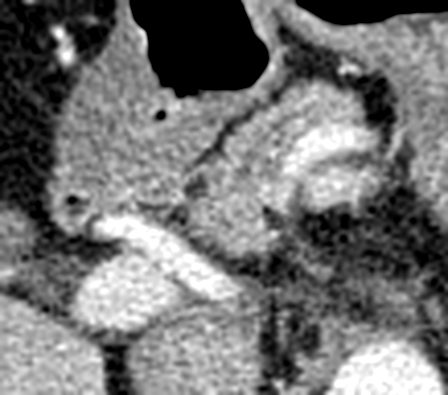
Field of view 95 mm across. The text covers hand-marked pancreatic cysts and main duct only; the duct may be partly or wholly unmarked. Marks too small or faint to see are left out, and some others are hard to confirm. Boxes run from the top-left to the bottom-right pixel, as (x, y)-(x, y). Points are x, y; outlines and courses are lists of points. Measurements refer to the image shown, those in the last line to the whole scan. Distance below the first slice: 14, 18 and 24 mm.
CT of the pancreas, series of 4 axial images, cranial to caudal, soft-tissue window.
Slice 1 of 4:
No pancreatic cyst is seen on this slice. A 25 mm stretch of the main pancreatic duct lies in the plane, about 2 mm in caliber. The main duct runs through (232, 187) (252, 152) (269, 131) (305, 110).
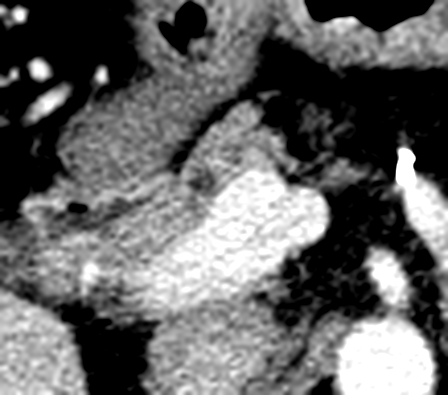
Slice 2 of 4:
Pancreatic cystic lesion, about 7 by 5 mm in this plane. Cyst: (190, 171)-(221, 196).
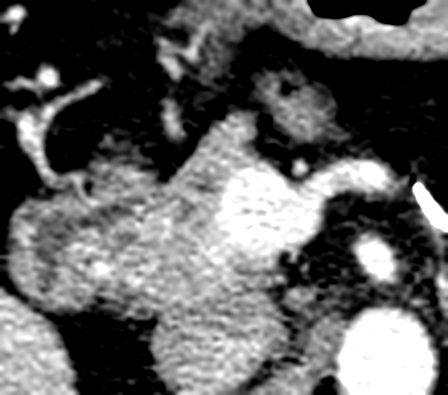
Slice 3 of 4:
There is a pancreatic cystic lesion, measuring about 4 mm on this slice. Position of the cyst: (204, 185).
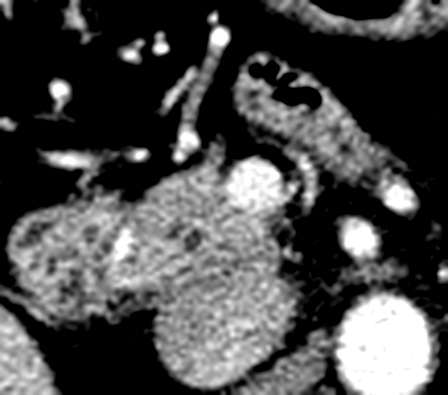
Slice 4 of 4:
Pancreatic cystic lesion, about 8 x 5 mm in this plane. Cyst: (169, 223)-(205, 250).
Conclusion: Two pancreatic cysts; the largest measures up to 10 mm.